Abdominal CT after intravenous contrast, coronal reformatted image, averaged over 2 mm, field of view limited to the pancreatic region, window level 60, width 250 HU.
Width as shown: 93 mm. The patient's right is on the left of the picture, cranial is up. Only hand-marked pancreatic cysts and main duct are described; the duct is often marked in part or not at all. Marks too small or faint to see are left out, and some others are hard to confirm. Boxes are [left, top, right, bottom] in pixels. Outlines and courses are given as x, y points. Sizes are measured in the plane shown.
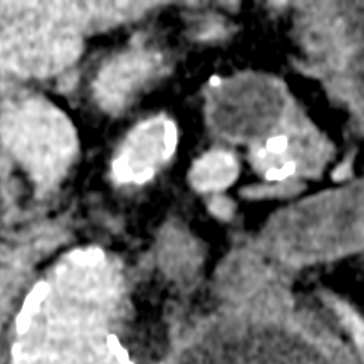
On this image: A cyst is seen in the pancreas; it measures about 20 x 17 mm here. It measures about 25 HU. The main pancreatic duct is cut across, about 3 mm in diameter. Cyst: [211, 75, 284, 138]. Main duct: (304, 141).
Impression: 20 mm cyst in the pancreas. Main duct up to about 3 mm wide where seen.